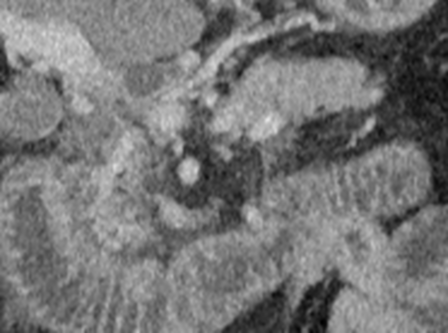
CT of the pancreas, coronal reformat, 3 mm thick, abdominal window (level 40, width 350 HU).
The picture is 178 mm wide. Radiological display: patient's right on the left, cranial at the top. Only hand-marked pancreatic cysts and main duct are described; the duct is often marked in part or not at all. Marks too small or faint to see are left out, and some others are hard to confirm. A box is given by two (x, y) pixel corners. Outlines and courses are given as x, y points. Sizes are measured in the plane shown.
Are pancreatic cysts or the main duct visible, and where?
The main pancreatic duct is cut across, about 3 mm in diameter. Main duct at (331, 78).